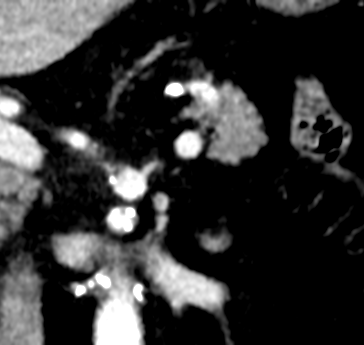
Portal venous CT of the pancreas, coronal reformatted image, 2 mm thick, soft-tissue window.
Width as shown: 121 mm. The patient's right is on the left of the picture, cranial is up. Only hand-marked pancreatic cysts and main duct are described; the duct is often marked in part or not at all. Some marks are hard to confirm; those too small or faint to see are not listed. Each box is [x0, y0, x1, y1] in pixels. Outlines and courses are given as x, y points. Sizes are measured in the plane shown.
FINDINGS: Pancreatic cyst, about 6 by 5 mm in this plane. Position of the cyst: [188, 57, 204, 73].
Conclusion: Cyst in the pancreas.